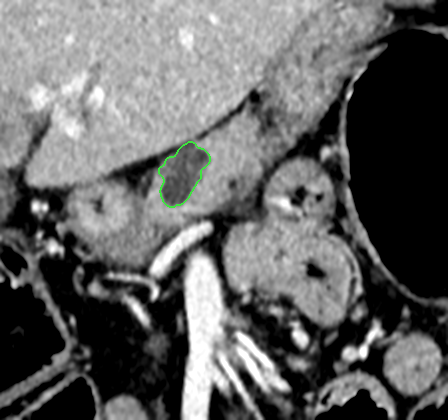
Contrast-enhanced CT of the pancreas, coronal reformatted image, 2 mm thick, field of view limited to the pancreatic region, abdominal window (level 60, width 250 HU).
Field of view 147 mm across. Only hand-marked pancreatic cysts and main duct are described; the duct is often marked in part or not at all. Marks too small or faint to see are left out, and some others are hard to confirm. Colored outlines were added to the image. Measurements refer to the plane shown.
The green outline marks a pancreatic cyst. A cyst is seen in the pancreas; it measures about 22 by 13 mm here. Its attenuation is about 20 HU; the surrounding tissue measures about 100 HU.